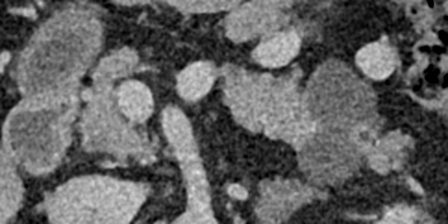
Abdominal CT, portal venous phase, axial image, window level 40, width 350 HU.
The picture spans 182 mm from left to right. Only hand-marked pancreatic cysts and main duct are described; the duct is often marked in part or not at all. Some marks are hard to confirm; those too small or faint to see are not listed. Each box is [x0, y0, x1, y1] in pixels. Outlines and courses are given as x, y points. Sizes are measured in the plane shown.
{"cysts": "A cystic lesion is seen in the pancreas; it measures about 52 by 28 mm here.", "measurements": "It measures about 10 HU.", "position": "The edge of the cyst runs through 329,59 337,60 360,79 364,80 376,98 373,113 354,125 348,133 355,142 360,154 360,165 353,174 338,185 319,184 309,180 298,168 297,160 300,148 320,127 320,123 311,115 307,108 304,94 305,88 313,72.", "impression": "Pancreatic cystic lesion, up to 52 mm."}